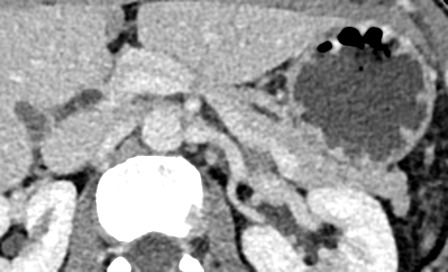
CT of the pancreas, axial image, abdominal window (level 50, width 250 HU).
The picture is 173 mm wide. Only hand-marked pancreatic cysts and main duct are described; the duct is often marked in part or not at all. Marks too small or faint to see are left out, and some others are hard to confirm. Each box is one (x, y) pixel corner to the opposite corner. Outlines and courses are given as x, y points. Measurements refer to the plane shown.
On this image: The main duct can be followed for about 13 mm on this slice, about 3 mm in diameter. Course of the main duct: 251,105 275,117.
Summary: Main pancreatic duct up to about 3 mm in this view.